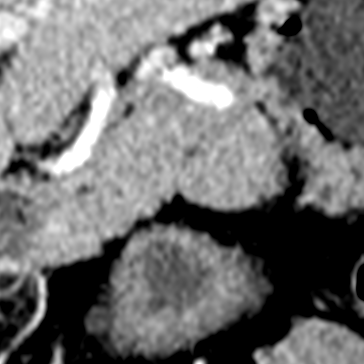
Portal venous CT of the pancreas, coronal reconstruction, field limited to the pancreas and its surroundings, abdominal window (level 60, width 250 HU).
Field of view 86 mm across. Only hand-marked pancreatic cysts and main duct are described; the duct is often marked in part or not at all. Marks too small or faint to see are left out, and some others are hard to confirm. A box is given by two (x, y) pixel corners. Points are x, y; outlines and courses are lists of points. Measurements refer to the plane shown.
FINDINGS: A cyst is seen in the pancreas; it measures about 4 mm here. The main duct is cut in two separate segments on this plane, about 3 mm wide. Position of the cyst: (128, 110). Position of the first duct segment: (83, 190). Second duct segment: (193, 150).
IMPRESSION: Cyst in the pancreas. Main pancreatic duct up to about 3 mm in this view.